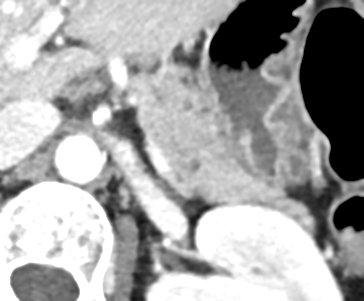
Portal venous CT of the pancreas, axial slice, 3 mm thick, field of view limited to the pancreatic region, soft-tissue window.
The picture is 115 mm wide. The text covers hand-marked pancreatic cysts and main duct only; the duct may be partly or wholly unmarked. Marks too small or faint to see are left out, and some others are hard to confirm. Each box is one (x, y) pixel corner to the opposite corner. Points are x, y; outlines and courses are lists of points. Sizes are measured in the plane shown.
- Cysts: Pancreatic cystic lesion, about 5 mm in this plane.
- Main duct: The main pancreatic duct meets this plane in two places, about 3 mm wide.
- Position: Cyst at (185, 159) to (200, 172). Position of the first duct segment: (153, 90). Position of the second duct segment: (182, 151).
- Impression: Cystic lesion in the pancreas. Main pancreatic duct up to about 3 mm in this view.